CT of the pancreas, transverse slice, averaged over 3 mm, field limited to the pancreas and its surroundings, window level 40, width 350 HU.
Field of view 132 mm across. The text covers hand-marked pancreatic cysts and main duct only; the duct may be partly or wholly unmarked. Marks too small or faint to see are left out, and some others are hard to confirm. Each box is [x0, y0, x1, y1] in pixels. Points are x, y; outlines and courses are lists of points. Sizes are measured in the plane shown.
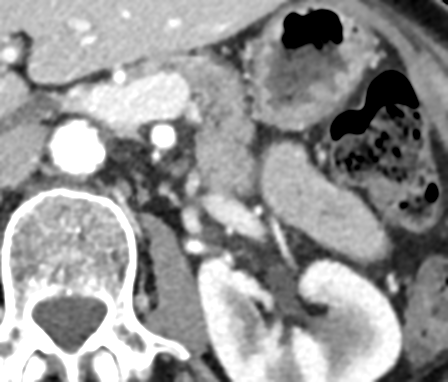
This slice does not pass through a cyst. The main pancreatic duct is cut across, about 2 mm in caliber. Main duct: (163, 66).